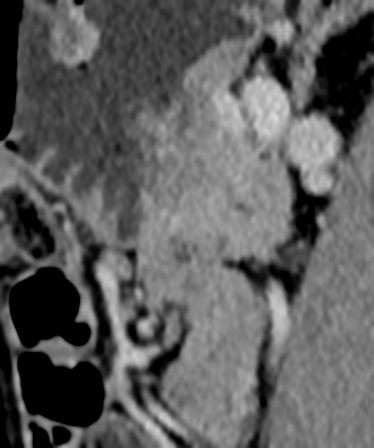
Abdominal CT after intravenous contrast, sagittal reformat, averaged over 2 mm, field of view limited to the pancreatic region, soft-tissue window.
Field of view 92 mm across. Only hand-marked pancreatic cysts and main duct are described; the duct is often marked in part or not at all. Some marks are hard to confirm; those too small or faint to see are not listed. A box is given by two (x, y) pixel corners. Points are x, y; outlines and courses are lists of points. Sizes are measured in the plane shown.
- Cysts: No pancreatic cyst is seen on this plane.
- Main duct: The main duct crosses this plane, about 2 mm in diameter.
- Position: Main duct at (242, 208).
- Impression: Main pancreatic duct up to about 2 mm in this view.